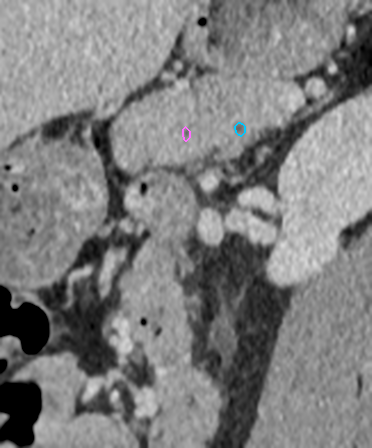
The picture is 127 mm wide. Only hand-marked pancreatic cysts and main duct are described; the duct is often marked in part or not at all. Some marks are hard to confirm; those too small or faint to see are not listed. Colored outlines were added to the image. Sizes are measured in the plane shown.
CT of the pancreas, sagittal reconstruction, field of view limited to the pancreatic region, soft-tissue window.
The blue outline marks a pancreatic cyst. The pink outline marks the main pancreatic duct. This plane shows a cystic lesion in the pancreas, about 4 mm. The main pancreatic duct is cut across, about 2 mm in diameter.